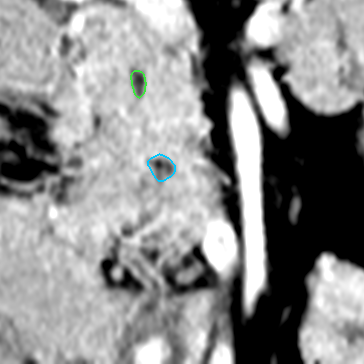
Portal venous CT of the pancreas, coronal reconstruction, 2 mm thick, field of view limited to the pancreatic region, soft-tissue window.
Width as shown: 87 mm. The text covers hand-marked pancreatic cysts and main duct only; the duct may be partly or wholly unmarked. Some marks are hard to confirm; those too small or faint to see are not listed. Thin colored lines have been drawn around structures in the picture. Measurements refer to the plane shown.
FINDINGS: The blue outline marks a pancreatic cyst. The structure outlined in green is the main pancreatic duct. There is a pancreatic cystic lesion, measuring about 6 mm on this plane. The main pancreatic duct is cut across, about 3 mm in diameter.
Conclusion: Cystic lesion in the pancreas. Main pancreatic duct up to about 3 mm in this view.